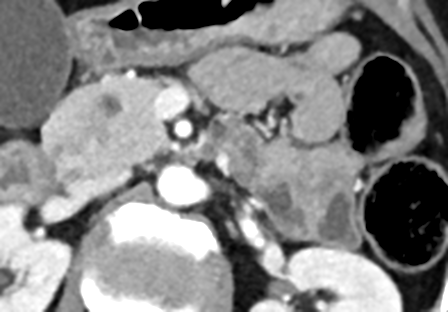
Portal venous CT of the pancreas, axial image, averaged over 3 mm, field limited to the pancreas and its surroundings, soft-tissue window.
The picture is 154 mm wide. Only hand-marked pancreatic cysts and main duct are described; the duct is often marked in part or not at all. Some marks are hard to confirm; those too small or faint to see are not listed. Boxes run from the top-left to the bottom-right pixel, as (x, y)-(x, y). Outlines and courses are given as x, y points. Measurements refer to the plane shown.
On this image: There is a pancreatic cystic lesion, measuring about 8 mm on this slice. Cyst: (99, 95)-(120, 116).
Conclusion: Cystic lesion in the pancreas.